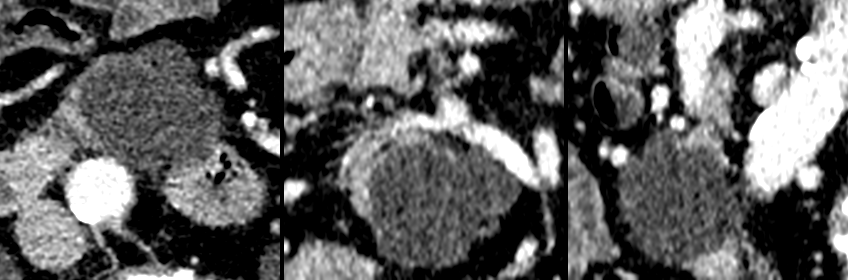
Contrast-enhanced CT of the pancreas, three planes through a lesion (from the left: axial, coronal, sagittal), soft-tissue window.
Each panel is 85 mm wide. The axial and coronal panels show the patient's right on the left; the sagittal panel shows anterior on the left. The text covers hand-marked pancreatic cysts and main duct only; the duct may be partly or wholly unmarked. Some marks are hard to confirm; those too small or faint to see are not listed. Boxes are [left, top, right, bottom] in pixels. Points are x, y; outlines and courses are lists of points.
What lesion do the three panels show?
Pancreatic cystic lesion, seen in three planes. Here it spans about 47 mm from side to side, 42 mm from front to back and 40 mm from top to bottom. It measures about 5 HU. Cyst on the axial panel: [75, 39, 224, 177]. Cyst on the coronal panel at [367, 141, 521, 266]. Cyst on the sagittal panel at [616, 133, 745, 265].